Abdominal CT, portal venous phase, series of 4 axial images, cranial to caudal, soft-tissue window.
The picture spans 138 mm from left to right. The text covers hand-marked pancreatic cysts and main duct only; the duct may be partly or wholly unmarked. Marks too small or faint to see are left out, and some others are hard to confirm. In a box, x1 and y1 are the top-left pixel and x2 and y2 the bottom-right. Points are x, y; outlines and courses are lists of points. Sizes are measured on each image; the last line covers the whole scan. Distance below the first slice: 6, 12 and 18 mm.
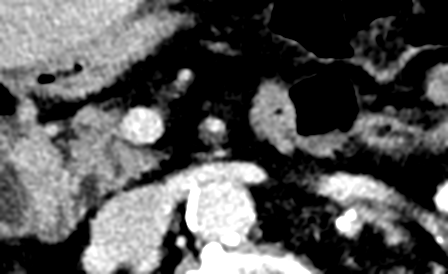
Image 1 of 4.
No pancreatic cyst is seen on this slice. The main pancreatic duct runs in this plane for about 13 mm, about 3 mm wide. The main duct runs through 113,138 117,171.
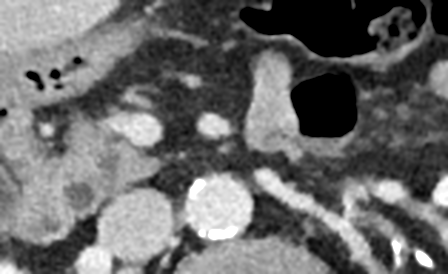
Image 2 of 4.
There is a pancreatic cyst, measuring about 7 by 6 mm on this slice. Cyst at x1=98 y1=155 x2=117 y2=173.
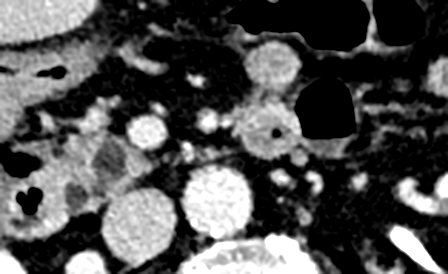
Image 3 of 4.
A cyst is seen in the pancreas; it measures about 13 x 11 mm here. Position of the cyst: x1=92 y1=142 x2=125 y2=181.
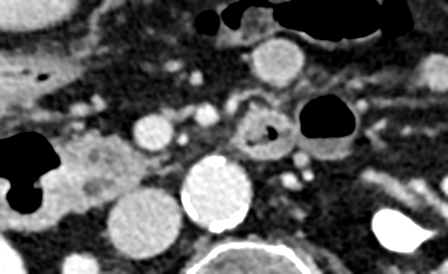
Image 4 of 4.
A cyst is seen in the pancreas; it measures about 4 mm here. Cyst: (94, 155).
IMPRESSION: One cyst in the pancreas, 18 mm.